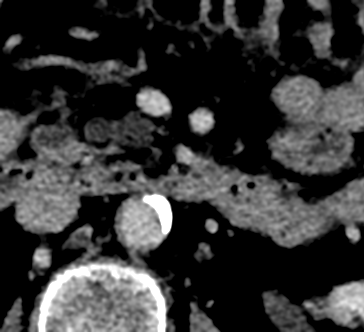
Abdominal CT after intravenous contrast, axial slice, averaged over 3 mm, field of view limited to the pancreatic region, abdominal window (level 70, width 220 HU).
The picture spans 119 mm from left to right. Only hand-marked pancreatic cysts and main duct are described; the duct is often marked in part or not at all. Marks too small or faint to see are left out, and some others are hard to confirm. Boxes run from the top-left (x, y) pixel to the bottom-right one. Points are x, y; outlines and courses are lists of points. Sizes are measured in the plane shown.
{"cysts": "A cyst is seen in the pancreas; it measures about 2.2 x 1.0 cm here.", "position": "Position of the cyst: (85, 116) to (151, 145).", "impression": "Pancreatic cyst."}